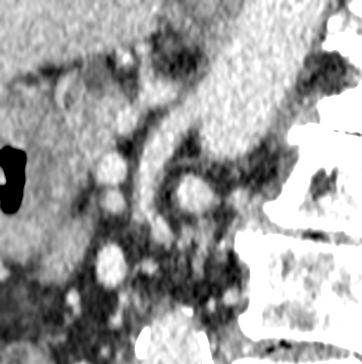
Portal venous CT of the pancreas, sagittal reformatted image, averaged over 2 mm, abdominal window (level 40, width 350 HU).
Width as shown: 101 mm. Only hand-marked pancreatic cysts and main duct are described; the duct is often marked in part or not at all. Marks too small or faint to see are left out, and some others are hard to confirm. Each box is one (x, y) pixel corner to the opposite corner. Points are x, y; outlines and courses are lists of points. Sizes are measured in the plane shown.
Findings: Pancreatic cystic lesion, about 10 mm in this plane. It measures about 10 HU, against about 80 HU in the tissue around it. Outline of the cyst: 96,59 103,61 108,66 111,77 107,81 104,90 98,95 93,95 77,77 77,73.
Impression: Pancreatic cystic lesion.